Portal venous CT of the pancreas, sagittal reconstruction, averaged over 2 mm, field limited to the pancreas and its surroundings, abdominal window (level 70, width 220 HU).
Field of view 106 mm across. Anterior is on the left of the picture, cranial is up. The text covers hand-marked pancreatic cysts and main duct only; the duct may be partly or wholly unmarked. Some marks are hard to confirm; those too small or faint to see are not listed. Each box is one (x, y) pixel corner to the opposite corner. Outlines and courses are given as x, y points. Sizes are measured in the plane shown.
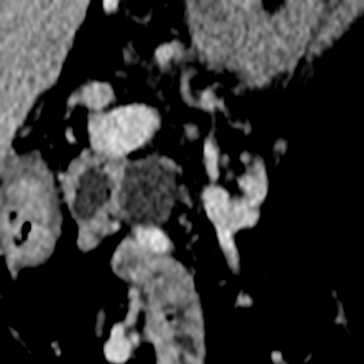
{"cysts": "There are two pancreatic cysts in view. They are listed from left to right on the picture. The first is about 17 by 11 mm. The second measures about 21 x 18 mm. The first and second are under 3 mm apart and together measure about 32 x 22 mm.", "measurements": "The first measures about 5 HU. The second measures about 10 HU.", "position": "The edge of the first cyst runs through 97,166 102,166 108,173 112,183 111,194 109,199 91,218 84,221 71,208 75,199 75,185 78,178 87,169. The edge of the second cyst runs through 141,158 155,159 169,169 175,176 176,188 174,196 169,203 170,212 166,219 160,223 132,225 119,218 121,204 120,190 124,174 129,167.", "impression": "Two pancreatic cysts in this view."}